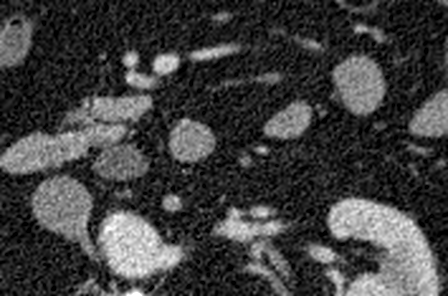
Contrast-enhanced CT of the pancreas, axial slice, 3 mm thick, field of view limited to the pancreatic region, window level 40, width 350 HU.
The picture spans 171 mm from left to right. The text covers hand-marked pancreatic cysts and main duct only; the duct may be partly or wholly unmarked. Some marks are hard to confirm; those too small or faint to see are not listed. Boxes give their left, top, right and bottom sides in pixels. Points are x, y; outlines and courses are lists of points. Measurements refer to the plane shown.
Findings: This slice shows a cyst in the pancreas, about 2.3 x 1.5 cm. Its attenuation is about 10 HU. Position of the cyst: left=91, top=142, right=149, bottom=181.
Conclusion: Pancreatic cyst.